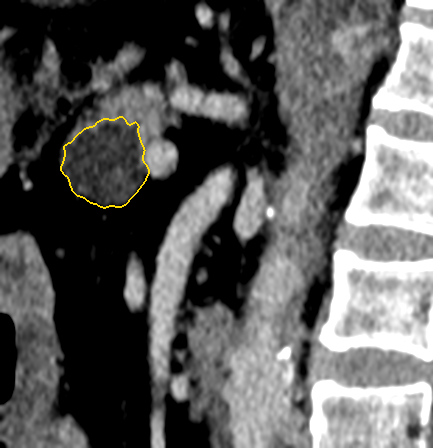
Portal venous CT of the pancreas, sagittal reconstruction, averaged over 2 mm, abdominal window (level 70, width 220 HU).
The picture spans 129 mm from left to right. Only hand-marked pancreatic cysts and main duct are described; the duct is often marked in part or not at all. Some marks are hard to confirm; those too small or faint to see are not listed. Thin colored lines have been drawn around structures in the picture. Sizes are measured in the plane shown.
The yellow outline marks a pancreatic cyst. A cystic lesion is seen in the pancreas; it measures about 28 x 25 mm here. It measures about 5 HU.